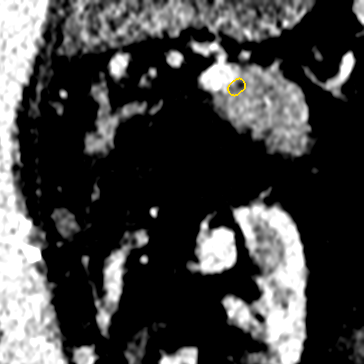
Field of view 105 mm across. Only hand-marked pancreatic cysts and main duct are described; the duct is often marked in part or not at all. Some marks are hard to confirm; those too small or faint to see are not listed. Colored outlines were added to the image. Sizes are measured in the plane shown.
Abdominal CT, portal venous phase, coronal reformatted image, field limited to the pancreas and its surroundings, window level 70, width 220 HU.
The yellow outline marks a pancreatic cyst. Pancreatic cystic lesion, about 5 mm in this plane.